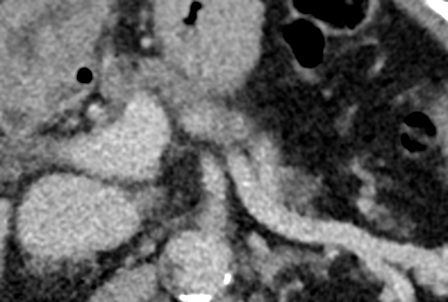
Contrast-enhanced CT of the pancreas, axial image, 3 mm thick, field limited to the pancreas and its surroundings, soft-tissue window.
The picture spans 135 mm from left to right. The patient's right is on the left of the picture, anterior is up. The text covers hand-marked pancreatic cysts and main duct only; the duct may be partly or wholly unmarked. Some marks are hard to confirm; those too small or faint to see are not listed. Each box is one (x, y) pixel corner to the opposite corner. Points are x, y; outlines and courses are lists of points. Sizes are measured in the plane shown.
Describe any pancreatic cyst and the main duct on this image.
There is a pancreatic cystic lesion, measuring about 10 x 8 mm on this slice. Cyst at (279, 176) to (309, 202).